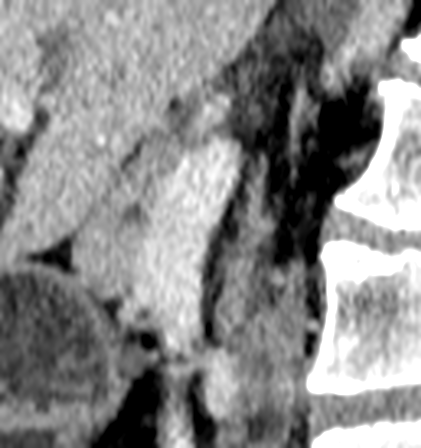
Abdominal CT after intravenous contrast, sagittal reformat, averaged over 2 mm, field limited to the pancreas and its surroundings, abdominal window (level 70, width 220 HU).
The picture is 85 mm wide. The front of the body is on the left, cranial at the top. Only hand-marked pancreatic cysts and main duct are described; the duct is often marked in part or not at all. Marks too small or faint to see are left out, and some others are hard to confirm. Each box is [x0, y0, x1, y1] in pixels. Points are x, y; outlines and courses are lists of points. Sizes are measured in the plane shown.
Description: No pancreatic cyst is seen on this plane. The main duct crosses this plane, about 3 mm wide. Main duct: (133, 212).
IMPRESSION: Main duct up to about 3 mm wide where seen.